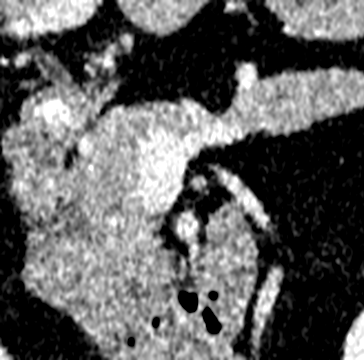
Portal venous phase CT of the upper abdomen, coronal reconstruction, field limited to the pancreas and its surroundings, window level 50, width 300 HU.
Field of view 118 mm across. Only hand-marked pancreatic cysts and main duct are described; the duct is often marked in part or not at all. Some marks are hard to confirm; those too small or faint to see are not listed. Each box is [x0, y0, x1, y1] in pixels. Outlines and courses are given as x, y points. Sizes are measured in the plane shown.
There is a pancreatic cyst, measuring about 1.3 x 1.0 cm on this plane. It measures about 35 HU. Outline of the cyst: 65,204 74,206 84,212 86,217 85,229 79,239 64,240 58,235 67,227 67,222 60,214 61,208.